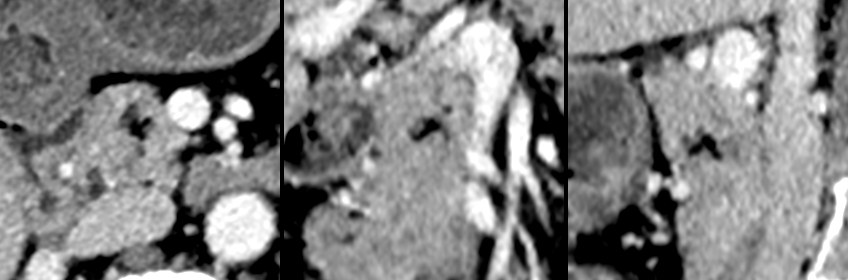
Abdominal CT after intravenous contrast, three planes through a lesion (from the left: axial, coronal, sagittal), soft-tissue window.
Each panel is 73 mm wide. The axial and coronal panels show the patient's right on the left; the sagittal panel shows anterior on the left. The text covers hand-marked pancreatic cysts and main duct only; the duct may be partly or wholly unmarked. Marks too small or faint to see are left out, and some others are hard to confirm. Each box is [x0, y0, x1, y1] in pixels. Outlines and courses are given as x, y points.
Pancreatic cystic lesion, seen in three planes. Dimensions on these planes: 8 (transverse) x 9 (AP) x 7 (craniocaudal) mm. The main duct can be seen on the axial panel, about 2 mm in caliber. Outline of the cyst on the axial panel: 130,105 133,106 133,113 138,119 149,120 141,137 130,134 121,124 121,116. The edge of the cyst on the coronal panel runs through 425,117 436,119 439,122 440,129 420,139 412,138 409,134 410,130 417,128. Outline of the cyst on the sagittal panel: 701,132 707,133 716,142 720,153 719,158 715,158 704,150 694,155 688,154 687,146 696,143.